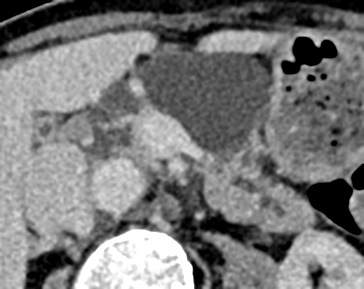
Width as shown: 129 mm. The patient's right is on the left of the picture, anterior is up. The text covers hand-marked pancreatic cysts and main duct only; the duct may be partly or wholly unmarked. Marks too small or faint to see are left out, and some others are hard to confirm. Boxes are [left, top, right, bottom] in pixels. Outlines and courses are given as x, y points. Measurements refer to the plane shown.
Portal venous CT of the pancreas, transverse slice, field limited to the pancreas and its surroundings, window level 50, width 250 HU.
Findings: One pancreatic cystic lesion appears as three separate parts on this slice. They are listed from left to right, the upper first where one lies above another. The first measures about 19 by 13 mm. The second is about 15 by 10 mm. The third is about 46 x 37 mm. The first and second are under 3 mm apart and together measure about 28 x 18 mm. The first measures about 20 HU, against about 90 HU in the tissue around it. The second measures about 20 HU. The attenuation of the third is about 10 HU. The main pancreatic duct meets this plane in two places, about 4 mm wide. Position of the first part: [89, 80, 141, 122]. Second part at [93, 125, 130, 155]. Position of the third part: [143, 53, 271, 155]. Position of the first duct segment: (245, 157). Course of the second duct segment: 236,180 256,189 281,212.
IMPRESSION: Pancreatic cystic lesion. Main duct up to about 4 mm wide where seen.